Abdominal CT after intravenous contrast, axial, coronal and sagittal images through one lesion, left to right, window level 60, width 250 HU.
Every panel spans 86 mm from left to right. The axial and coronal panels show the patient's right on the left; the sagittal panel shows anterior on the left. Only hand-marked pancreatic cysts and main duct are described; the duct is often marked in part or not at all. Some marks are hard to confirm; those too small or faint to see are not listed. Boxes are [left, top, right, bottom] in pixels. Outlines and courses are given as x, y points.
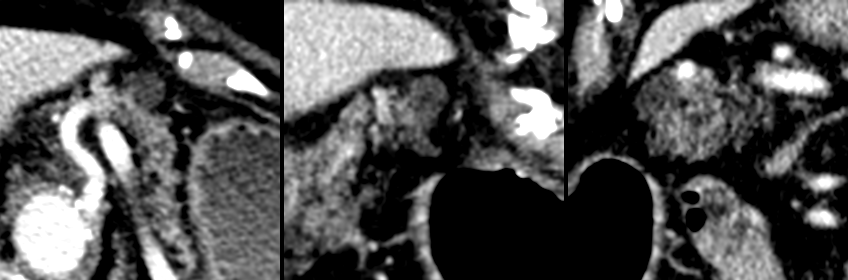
On this image: Pancreatic cystic lesion, seen in three planes. Here it spans about 12 mm from side to side, 13 mm from front to back and 13 mm from top to bottom. Its attenuation is about 5 HU. Cyst on the axial panel at [129, 71, 163, 110]. Cyst on the coronal panel at [408, 75, 446, 114]. Cyst on the sagittal panel at [636, 71, 678, 114].
IMPRESSION: Pancreatic cystic lesion, up to 13 mm.